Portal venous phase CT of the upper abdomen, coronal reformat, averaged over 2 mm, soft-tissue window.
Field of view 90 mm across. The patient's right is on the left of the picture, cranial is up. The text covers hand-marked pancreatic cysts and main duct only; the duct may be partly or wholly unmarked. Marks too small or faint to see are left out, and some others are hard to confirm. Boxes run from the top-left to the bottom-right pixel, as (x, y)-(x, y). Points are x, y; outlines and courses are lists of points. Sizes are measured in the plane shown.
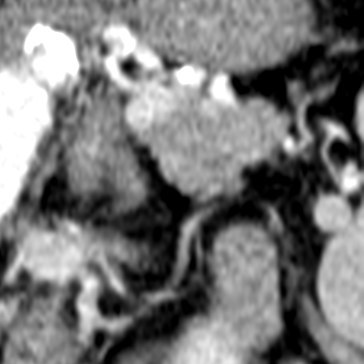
- Cysts: Pancreatic cystic lesion, about 4 mm in this plane.
- Position: Position of the cyst: (209, 163).
- Impression: Cystic lesion in the pancreas.